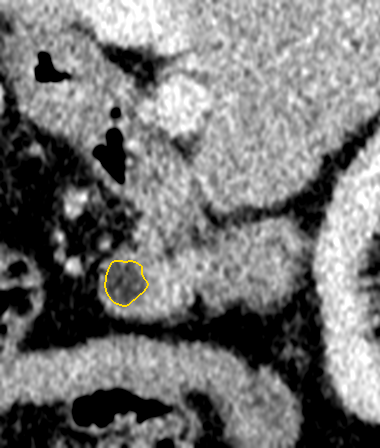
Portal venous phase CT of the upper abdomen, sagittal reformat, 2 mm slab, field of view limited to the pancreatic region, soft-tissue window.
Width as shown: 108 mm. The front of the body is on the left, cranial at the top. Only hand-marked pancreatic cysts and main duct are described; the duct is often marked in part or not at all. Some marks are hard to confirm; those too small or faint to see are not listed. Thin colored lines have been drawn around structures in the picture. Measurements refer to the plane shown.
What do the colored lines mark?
The structure outlined in yellow is a cystic lesion of the pancreas. This plane shows a cyst in the pancreas, about 1.3 x 1.1 cm. It measures about 5 HU.